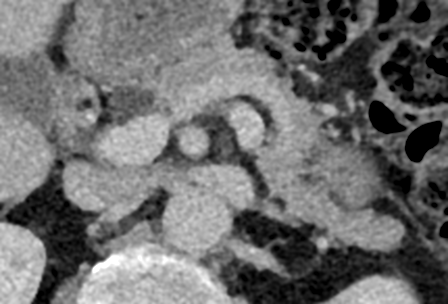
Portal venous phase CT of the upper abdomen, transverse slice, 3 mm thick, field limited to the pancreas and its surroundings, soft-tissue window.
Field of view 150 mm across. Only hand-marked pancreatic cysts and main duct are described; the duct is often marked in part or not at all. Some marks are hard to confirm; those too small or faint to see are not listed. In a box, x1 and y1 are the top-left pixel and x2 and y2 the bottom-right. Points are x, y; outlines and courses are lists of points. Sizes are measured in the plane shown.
FINDINGS: There is a pancreatic cyst, measuring about 1.5 x 1.3 cm on this slice. Its attenuation is about 5 HU. Cyst: x1=114 y1=87 x2=153 y2=124.
IMPRESSION: Cyst in the pancreas.